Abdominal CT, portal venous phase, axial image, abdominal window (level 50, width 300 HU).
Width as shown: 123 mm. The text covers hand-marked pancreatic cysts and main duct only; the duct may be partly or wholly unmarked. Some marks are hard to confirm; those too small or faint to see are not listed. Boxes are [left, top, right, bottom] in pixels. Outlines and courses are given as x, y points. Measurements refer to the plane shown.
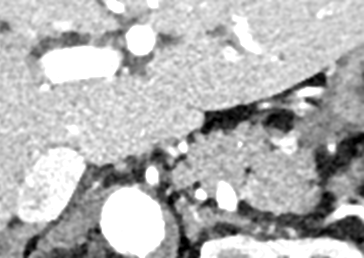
Pancreatic cystic lesion, about 3 mm in this plane. It lies about 9 mm from the main duct. The main duct crosses this plane, about 2 mm wide. Position of the cyst: (248, 171). Position of the main duct: (220, 147).